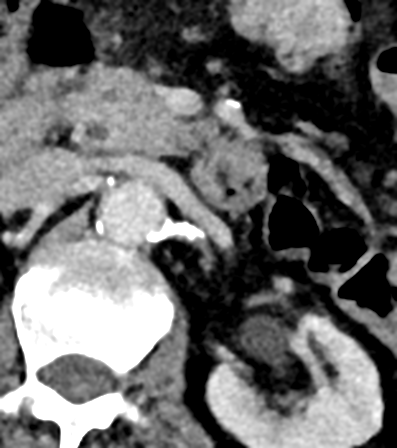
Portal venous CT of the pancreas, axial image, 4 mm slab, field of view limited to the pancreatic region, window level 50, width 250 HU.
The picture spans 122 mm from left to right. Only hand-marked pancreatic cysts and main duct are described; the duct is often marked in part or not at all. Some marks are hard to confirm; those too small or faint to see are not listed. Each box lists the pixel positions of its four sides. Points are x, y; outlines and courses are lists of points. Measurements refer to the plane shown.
No pancreatic cyst is seen on this slice. The main pancreatic duct is cut across, about 2 mm in diameter. Main duct at (110, 93).